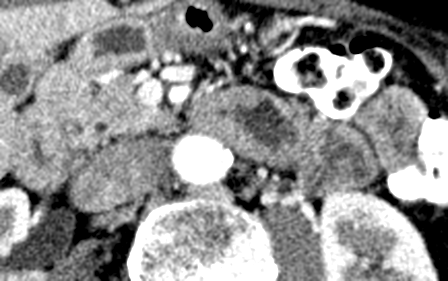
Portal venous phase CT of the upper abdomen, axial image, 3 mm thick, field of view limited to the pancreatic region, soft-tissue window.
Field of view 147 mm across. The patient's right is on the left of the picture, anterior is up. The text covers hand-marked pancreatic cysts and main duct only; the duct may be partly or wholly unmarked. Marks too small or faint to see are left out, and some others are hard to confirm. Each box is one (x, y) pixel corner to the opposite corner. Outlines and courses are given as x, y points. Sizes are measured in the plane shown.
Description: No pancreatic cyst is seen on this slice. The main duct crosses this plane, about 3 mm in caliber. Main duct: (100, 127).
Conclusion: Main duct up to about 3 mm wide where seen.